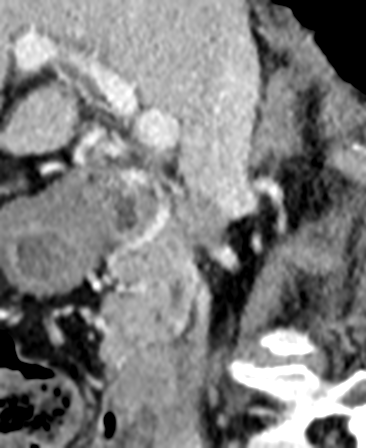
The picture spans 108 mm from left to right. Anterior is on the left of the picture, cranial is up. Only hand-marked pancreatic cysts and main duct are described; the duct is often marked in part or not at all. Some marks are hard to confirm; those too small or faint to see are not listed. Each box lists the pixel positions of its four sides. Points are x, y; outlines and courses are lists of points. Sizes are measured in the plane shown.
Portal venous CT of the pancreas, sagittal reconstruction, 2 mm thick, field limited to the pancreas and its surroundings, window level 50, width 300 HU.
- Cysts: No pancreatic cyst is seen on this plane.
- Main duct: The main pancreatic duct is cut across, about 3 mm wide.
- Position: Main duct at (158, 313).
- Impression: Main duct up to about 3 mm wide where seen.